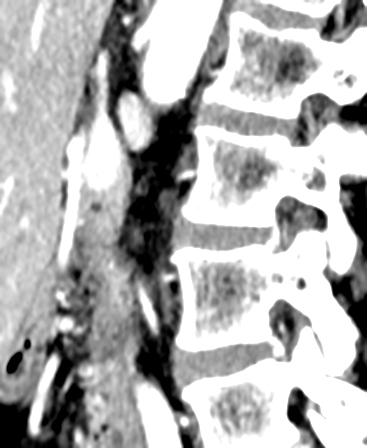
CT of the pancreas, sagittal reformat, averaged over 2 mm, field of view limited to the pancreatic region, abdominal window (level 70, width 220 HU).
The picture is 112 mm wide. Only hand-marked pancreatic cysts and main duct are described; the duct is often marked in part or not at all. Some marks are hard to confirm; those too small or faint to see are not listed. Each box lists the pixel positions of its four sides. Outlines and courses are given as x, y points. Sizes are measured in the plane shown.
On this image: This plane does not pass through a cyst. The main pancreatic duct is cut across, about 3 mm wide. Main duct: (96, 206).
Summary: Main duct up to about 3 mm wide where seen.